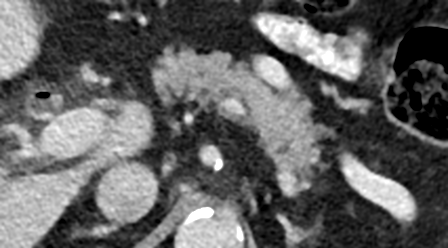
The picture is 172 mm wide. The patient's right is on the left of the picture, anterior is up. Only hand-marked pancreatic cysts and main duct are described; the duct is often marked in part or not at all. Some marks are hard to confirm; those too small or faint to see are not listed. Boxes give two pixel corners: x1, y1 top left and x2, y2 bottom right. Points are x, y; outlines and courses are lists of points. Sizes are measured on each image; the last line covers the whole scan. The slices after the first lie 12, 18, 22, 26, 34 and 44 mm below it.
Abdominal CT, portal venous phase, series of 7 axial images, cranial to caudal, soft-tissue window.
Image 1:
This slice does not pass through a cyst. The main duct crosses this plane, about 2 mm wide. Main duct at (203, 72).
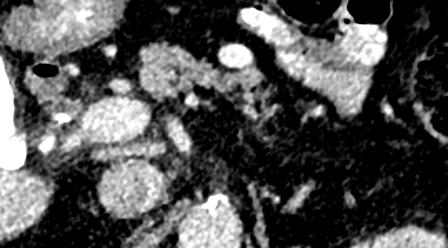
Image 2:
This slice does not pass through a cyst. The main pancreatic duct is cut across, about 2 mm wide. Main duct: (168, 65).
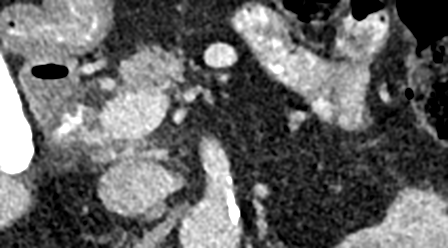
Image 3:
This slice does not pass through a cyst. The main duct crosses this plane, about 2 mm wide. Position of the main duct: (150, 67).
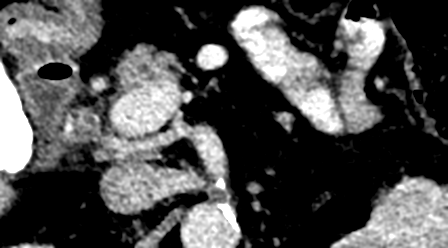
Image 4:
No pancreatic cyst is seen on this slice. The main pancreatic duct is cut across, about 3 mm wide. Main duct at (144, 67).
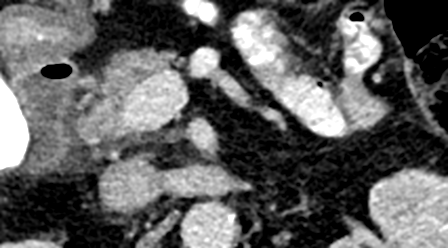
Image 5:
The main duct crosses this plane, about 3 mm in caliber. Main duct: (137, 71).
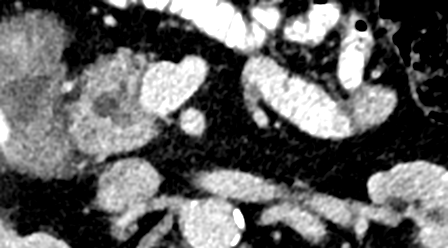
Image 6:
A cyst is seen in the pancreas; it measures about 11 x 9 mm here. Its attenuation is about 15 HU; the surrounding tissue measures about 95 HU. The main pancreatic duct is cut across, about 2 mm in diameter. Cyst at x1=92 y1=94 x2=118 y2=117. Main duct at (123, 87).
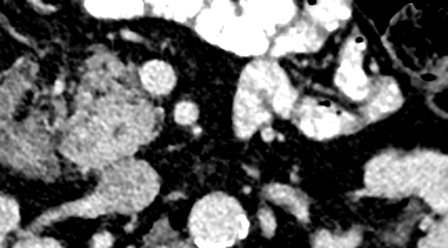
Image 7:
No pancreatic cyst is seen on this slice. The main pancreatic duct is cut across, about 3 mm wide. Main duct at (117, 131).
Conclusion: One cyst in the pancreas, 14 mm. Main pancreatic duct up to about 3 mm.